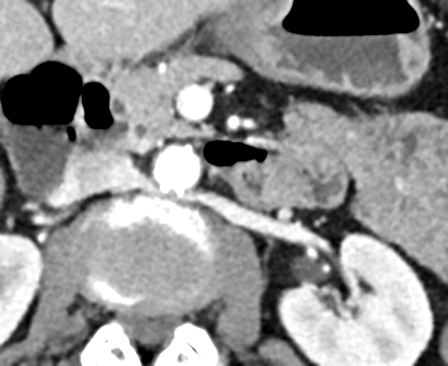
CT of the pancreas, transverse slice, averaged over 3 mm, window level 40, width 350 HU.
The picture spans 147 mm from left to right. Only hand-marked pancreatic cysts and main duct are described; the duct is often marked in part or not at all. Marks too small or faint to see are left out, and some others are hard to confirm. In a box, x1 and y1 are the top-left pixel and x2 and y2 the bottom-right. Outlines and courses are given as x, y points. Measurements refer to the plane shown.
The main duct crosses this plane, about 3 mm in caliber. Position of the main duct: (140, 130).